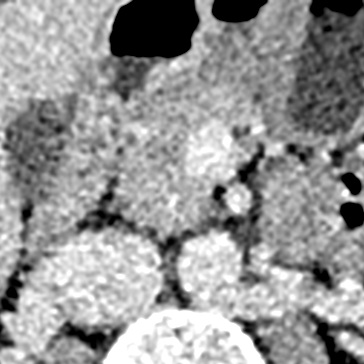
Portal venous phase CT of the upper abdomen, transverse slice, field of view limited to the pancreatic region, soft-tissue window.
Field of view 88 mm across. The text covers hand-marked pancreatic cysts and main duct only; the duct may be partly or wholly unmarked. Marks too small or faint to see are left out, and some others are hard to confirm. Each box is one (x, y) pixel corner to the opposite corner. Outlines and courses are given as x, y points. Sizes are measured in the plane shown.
Description: The main pancreatic duct is cut across, about 3 mm wide. Position of the main duct: (166, 150).
IMPRESSION: Main duct up to about 3 mm wide where seen.